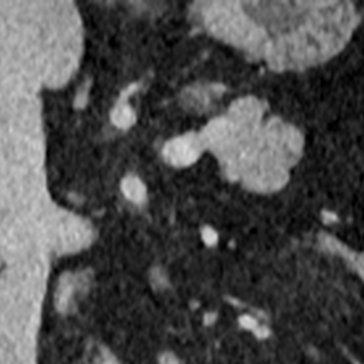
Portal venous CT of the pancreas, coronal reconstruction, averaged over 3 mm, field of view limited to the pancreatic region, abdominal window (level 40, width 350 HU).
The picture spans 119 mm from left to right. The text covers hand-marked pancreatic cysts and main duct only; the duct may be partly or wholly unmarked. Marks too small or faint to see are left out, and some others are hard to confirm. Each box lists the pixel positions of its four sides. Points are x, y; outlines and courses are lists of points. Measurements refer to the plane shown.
{"cysts": "A cystic lesion is seen in the pancreas; it measures about 11 by 7 mm here.", "position": "Position of the cyst: left=181, top=83, right=213, bottom=104.", "impression": "Pancreatic cystic lesion."}